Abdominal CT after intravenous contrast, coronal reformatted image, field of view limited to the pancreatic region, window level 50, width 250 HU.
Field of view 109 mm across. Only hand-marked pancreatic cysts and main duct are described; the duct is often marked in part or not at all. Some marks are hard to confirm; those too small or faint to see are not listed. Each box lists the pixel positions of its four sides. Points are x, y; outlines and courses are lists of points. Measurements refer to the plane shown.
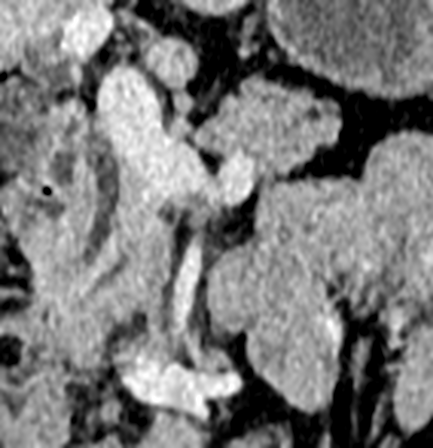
{"cysts": "Pancreatic cystic lesion, about 5 mm in this plane.", "main duct": "An 11 mm stretch of the main pancreatic duct lies in the plane, about 2 mm in caliber.", "position": "Position of the cyst: (312, 114). Course of the main duct: (101, 281) (124, 259).", "impression": "5 mm cystic lesion in the pancreas. Main duct up to about 2 mm wide where seen."}